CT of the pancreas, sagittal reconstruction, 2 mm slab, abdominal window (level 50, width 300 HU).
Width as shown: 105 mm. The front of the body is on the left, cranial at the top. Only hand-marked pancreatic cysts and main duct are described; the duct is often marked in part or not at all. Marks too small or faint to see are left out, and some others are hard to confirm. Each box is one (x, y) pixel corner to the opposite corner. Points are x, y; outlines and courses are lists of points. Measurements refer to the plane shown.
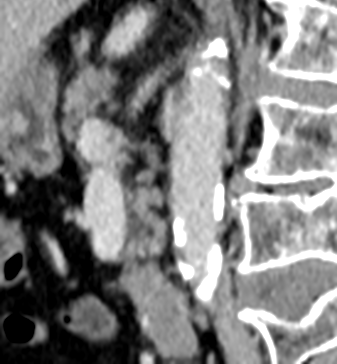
{"cysts": "This plane shows a cyst in the pancreas, about 9 by 7 mm.", "measurements": "It measures about 20 HU.", "main duct": "The main pancreatic duct is cut across, about 2 mm wide.", "position": "Outline of the cyst: 136,218 145,221 153,227 154,234 151,237 141,241 129,239 127,237 131,222. Position of the main duct: (89, 94).", "impression": "Pancreatic cyst. Main pancreatic duct up to about 2 mm in this view."}